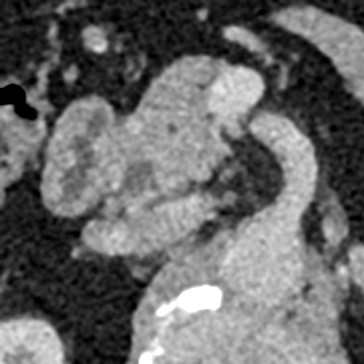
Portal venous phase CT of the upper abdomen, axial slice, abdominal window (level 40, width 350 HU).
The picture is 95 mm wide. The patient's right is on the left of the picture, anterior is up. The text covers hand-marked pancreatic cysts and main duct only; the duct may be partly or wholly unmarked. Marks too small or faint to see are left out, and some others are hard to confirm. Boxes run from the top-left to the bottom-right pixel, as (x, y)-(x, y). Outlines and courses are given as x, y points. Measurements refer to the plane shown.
- Cysts: Pancreatic cystic lesion, about 3 mm in this plane.
- Position: Position of the cyst: (201, 86).
- Impression: Pancreatic cystic lesion.